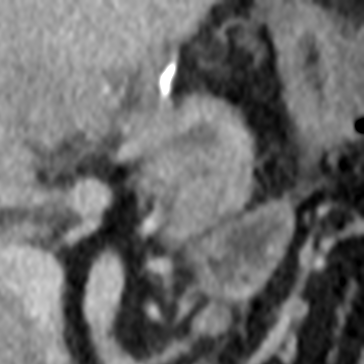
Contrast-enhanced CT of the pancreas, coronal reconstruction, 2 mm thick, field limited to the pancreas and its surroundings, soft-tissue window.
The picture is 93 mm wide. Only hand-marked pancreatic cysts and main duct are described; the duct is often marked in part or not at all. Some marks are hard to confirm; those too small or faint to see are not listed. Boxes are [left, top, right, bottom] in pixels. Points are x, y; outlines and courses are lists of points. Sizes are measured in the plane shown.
Pancreatic cyst, about 13 by 5 mm in this plane. The main duct crosses this plane, about 2 mm wide. Cyst: [163, 129, 213, 152]. Main duct: (204, 172).